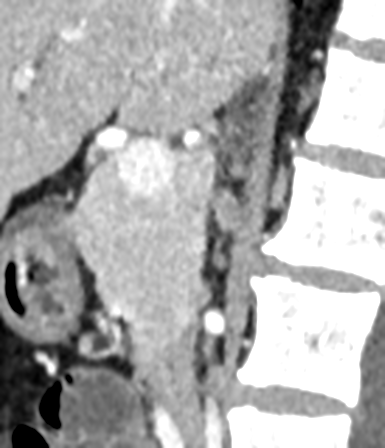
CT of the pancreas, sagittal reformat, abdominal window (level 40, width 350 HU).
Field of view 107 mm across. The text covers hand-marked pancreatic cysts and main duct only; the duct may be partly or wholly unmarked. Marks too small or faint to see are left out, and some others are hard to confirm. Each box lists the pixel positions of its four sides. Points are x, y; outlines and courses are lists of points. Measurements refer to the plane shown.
FINDINGS: No pancreatic cyst is seen on this plane. The main pancreatic duct is cut across, about 3 mm in caliber. Main duct: (119, 244).
Conclusion: Main pancreatic duct up to about 3 mm in this view.